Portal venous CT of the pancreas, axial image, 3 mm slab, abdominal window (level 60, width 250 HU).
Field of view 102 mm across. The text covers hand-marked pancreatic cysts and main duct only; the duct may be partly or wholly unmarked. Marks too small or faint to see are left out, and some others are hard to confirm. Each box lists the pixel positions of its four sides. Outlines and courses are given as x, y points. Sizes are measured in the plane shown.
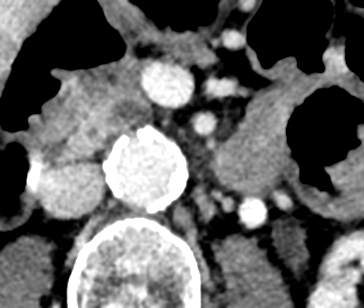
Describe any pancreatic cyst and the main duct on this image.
There is a pancreatic cystic lesion, measuring about 9 x 6 mm on this slice. The edge of the cyst runs through (127, 102) (134, 103) (144, 110) (147, 118) (137, 123) (119, 121) (115, 116) (116, 109).